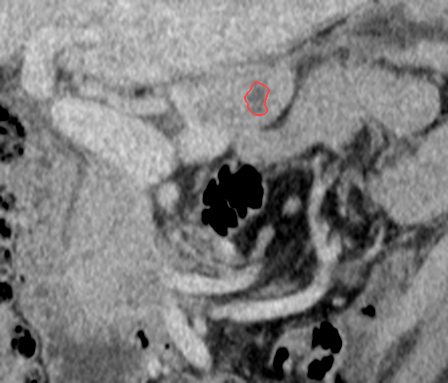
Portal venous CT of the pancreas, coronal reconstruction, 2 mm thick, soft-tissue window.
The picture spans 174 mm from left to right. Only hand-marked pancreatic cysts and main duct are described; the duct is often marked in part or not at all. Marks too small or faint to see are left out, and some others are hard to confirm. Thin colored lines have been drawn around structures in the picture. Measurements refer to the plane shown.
{"outlines": "The red outline marks a pancreatic cyst.", "cysts": "This plane shows a cyst in the pancreas, about 12 x 9 mm.", "measurements": "Its attenuation is about 35 HU; the surrounding tissue measures about 80 HU.", "impression": "12 mm cyst in the pancreas."}